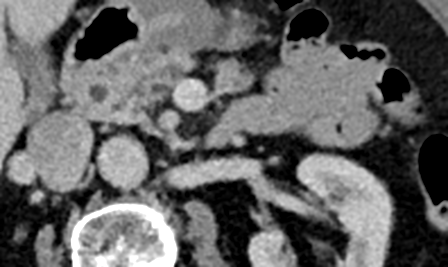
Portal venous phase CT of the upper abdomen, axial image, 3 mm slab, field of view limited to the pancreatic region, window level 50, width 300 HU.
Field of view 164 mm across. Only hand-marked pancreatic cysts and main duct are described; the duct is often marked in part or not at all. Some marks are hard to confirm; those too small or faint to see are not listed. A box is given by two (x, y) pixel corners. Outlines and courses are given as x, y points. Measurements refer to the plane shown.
- Main duct: The main pancreatic duct runs in this plane for about 25 mm, about 3 mm in caliber.
- Position: The main duct runs through (116, 106) (139, 84) (160, 73).
- Impression: Main pancreatic duct up to about 3 mm in this view.